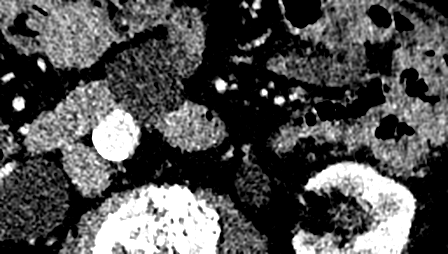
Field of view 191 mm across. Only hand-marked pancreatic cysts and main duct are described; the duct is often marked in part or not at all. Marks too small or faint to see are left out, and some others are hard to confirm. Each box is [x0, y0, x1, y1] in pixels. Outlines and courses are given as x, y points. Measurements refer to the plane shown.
Contrast-enhanced CT of the pancreas, axial slice, field limited to the pancreas and its surroundings, abdominal window (level 70, width 220 HU).
- Cysts: Pancreatic cyst, about 38 by 35 mm in this plane.
- Measurements: It measures about 5 HU.
- Position: Position of the cyst: [104, 38, 186, 125].
- Impression: Pancreatic cyst.